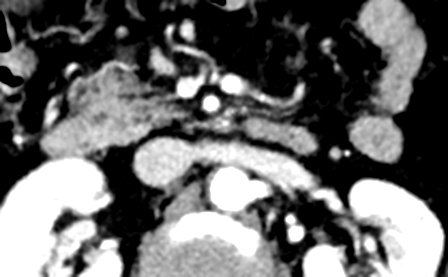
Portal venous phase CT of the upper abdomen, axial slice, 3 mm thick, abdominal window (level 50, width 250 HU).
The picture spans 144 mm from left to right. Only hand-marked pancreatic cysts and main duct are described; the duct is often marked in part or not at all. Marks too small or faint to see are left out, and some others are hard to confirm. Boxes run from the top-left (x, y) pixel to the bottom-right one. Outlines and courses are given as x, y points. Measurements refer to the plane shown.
On this image: There is a pancreatic cyst, measuring about 6 mm on this slice. Cyst: (118, 46) to (134, 62).
Conclusion: Cyst in the pancreas.